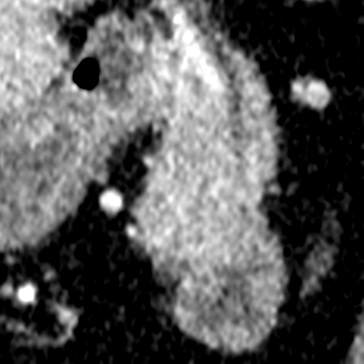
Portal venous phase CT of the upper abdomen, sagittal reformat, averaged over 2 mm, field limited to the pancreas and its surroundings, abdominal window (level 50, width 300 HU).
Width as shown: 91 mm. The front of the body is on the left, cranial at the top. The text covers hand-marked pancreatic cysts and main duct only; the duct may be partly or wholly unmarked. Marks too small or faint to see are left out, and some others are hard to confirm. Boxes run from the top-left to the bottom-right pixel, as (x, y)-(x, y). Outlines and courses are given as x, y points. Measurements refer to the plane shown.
Pancreatic cystic lesion, about 8 by 5 mm in this plane. Cyst at (154, 259)-(187, 280).